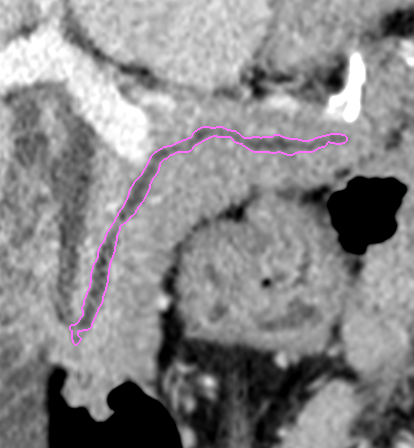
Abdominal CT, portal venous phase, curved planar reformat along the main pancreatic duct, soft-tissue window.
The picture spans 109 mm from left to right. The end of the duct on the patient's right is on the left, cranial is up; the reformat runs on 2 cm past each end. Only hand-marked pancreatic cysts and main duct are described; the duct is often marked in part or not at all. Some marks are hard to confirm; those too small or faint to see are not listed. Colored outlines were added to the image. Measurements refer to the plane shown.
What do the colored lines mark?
The pink outline marks the main pancreatic duct. The main pancreatic duct runs in this plane for about 105 mm, about 4 mm in diameter.